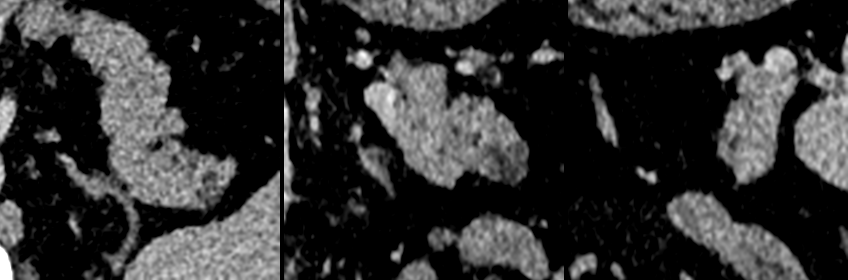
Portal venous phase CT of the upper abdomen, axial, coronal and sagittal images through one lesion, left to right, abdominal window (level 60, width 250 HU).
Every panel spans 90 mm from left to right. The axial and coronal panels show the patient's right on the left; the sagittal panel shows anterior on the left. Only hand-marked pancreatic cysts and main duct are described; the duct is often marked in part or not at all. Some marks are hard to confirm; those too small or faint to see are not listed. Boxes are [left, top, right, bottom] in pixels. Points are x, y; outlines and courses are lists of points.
All three panels show a cyst in the pancreas. Here it spans about 3 mm from side to side, 4 mm from front to back and 6 mm from top to bottom. One further cyst is also in view. Position of the cyst on the axial panel: (192, 165). Cyst on the coronal panel at [472, 132, 480, 148]. Cyst on the sagittal panel at [728, 135, 738, 153].